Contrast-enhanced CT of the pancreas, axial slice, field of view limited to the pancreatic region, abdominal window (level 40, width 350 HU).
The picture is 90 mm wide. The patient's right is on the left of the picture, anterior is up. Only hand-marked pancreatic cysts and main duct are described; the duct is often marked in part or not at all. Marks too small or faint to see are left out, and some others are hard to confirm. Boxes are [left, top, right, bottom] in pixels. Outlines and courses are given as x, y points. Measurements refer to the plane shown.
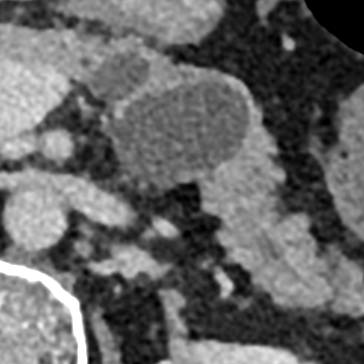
Description: This slice shows two cysts in the pancreas. From left to right on the picture: The first is about 15 x 11 mm. The second is about 35 by 24 mm. The first and second are under 3 mm apart and together measure about 41 x 30 mm. The first measures about 10 HU. The attenuation of the second is about 5 HU. The main duct is cut in two separate segments on this slice, about 3 mm in diameter. Outline of the first cyst: 125,52 137,53 145,59 148,63 148,73 144,80 126,97 122,99 104,99 93,88 90,81 91,76 104,62 114,55. Outline of the second cyst: 212,79 235,88 245,97 247,102 248,123 246,133 233,155 208,174 200,171 189,171 180,176 172,185 163,188 130,174 123,167 112,144 109,132 111,123 122,115 132,101 146,94. First duct segment: (184, 74). The second duct segment runs through 263,238 294,274.
IMPRESSION: Two pancreatic cysts in this view. Main duct up to about 3 mm wide where seen.